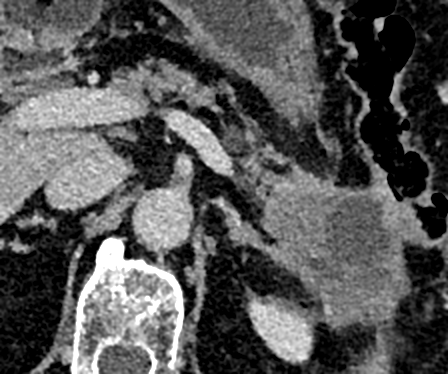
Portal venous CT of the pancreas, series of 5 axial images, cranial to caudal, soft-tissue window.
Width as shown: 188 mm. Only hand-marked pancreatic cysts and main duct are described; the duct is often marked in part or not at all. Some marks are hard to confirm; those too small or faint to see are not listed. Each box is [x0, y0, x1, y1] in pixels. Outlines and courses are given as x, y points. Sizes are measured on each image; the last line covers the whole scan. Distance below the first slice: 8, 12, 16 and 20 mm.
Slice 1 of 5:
Pancreatic cyst, about 1.3 x 1.1 cm in this plane. Cyst: [220, 125, 246, 153].
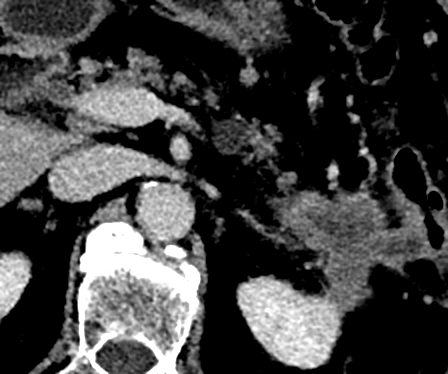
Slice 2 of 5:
There is a pancreatic cyst, measuring about 16 x 15 mm on this slice. It measures about 5 HU. Cyst at [211, 119, 247, 154].
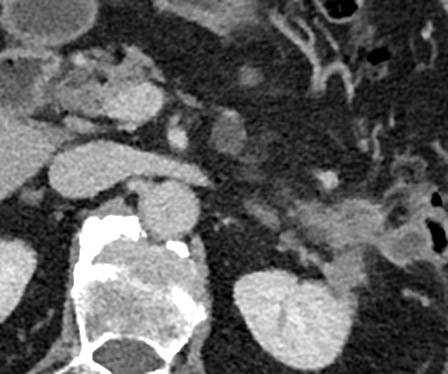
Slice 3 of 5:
A cyst is seen in the pancreas; it measures about 16 by 14 mm here. Cyst: [211, 118, 244, 153].
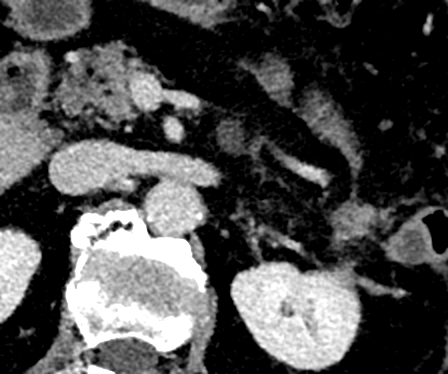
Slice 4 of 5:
Pancreatic cyst, about 1.5 x 1.2 cm in this plane. Its attenuation is about 5 HU. Position of the cyst: [216, 120, 243, 152].
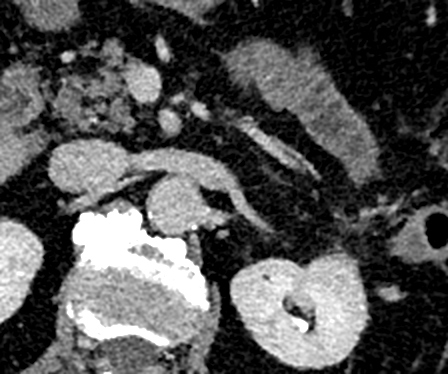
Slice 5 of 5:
Pancreatic cyst, about 3 mm in this plane. Position of the cyst: (228, 127).
Conclusion: Largest pancreatic cyst up to 27 mm.